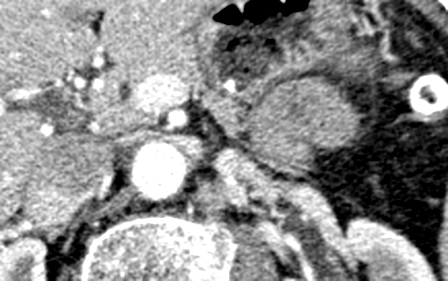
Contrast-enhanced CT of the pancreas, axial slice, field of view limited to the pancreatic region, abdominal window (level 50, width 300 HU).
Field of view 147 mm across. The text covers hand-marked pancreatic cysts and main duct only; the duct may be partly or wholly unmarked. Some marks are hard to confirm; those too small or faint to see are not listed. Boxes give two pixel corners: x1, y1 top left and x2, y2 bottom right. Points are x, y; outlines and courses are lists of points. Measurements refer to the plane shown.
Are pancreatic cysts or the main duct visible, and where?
No pancreatic cyst is seen on this slice. The main pancreatic duct is cut across, about 4 mm wide. Position of the main duct: (124, 91).